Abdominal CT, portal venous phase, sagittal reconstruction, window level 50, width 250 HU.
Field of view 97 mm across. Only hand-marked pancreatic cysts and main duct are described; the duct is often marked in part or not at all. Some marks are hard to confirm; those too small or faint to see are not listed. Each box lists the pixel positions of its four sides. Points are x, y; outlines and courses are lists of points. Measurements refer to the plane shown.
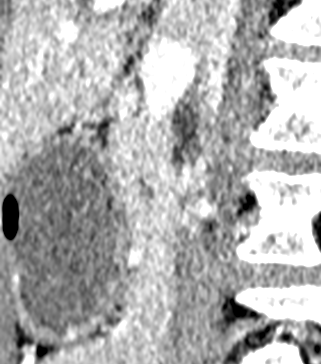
On this image: Pancreatic cyst, about 5 mm in this plane. It comes within 1 mm of the main duct here. An 8 mm stretch of the main pancreatic duct lies in the plane, about 2 mm in diameter. Cyst at left=139, top=180, right=150, bottom=196. Course of the main duct: (141, 180) (150, 195).
Conclusion: 5 mm cyst in the pancreas. Main pancreatic duct up to about 2 mm in this view.